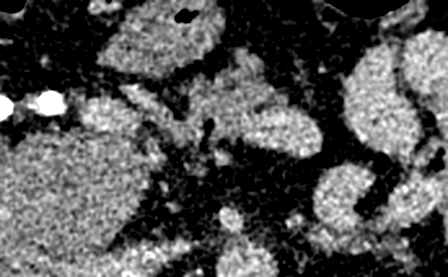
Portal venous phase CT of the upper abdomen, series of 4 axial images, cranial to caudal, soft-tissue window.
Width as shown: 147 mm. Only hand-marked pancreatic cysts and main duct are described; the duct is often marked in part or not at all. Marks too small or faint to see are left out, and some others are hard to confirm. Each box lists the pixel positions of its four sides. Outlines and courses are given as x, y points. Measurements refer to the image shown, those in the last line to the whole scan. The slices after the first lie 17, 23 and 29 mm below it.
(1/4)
A cyst is seen in the pancreas; it measures about 4 mm here. Cyst at (232, 86).
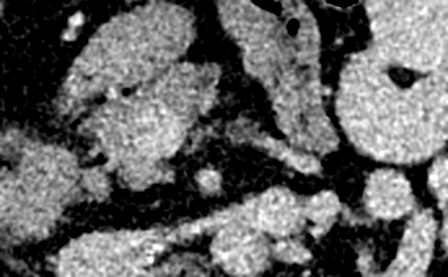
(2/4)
A cyst is seen in the pancreas; it measures about 6 by 4 mm here. Cyst at left=198, top=71, right=212, bottom=86.
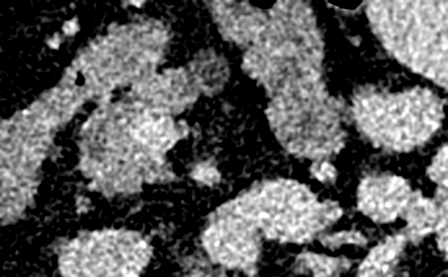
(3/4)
This slice shows a cyst in the pancreas, about 14 x 12 mm. Outline of the cyst: (206, 50) (210, 50) (222, 57) (225, 62) (226, 70) (225, 81) (211, 92) (204, 91) (196, 86) (189, 76) (189, 69) (195, 55) (198, 52).
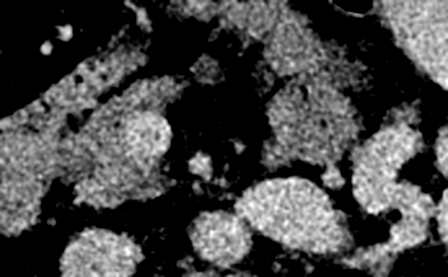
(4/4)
Pancreatic cyst, about 10 by 8 mm in this plane. The edge of the cyst runs through (205, 54) (212, 58) (221, 69) (222, 75) (220, 79) (207, 80) (196, 76) (194, 73) (195, 64) (200, 57).
Impression: Largest pancreatic cyst up to 18 mm.